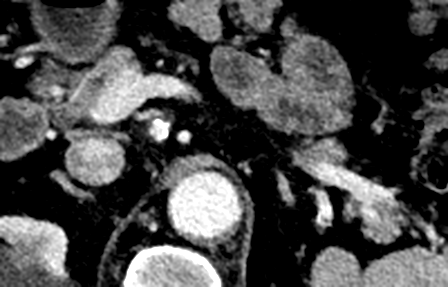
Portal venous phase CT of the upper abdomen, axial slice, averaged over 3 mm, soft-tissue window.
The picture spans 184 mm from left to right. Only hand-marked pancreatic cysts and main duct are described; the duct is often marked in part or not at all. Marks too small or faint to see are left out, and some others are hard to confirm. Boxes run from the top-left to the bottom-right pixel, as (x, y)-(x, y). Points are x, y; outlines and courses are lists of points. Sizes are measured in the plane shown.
On this image: No pancreatic cyst is seen on this slice. The main duct crosses this plane, about 5 mm wide. Main duct at (98, 81).
Conclusion: Main pancreatic duct up to about 5 mm in this view.